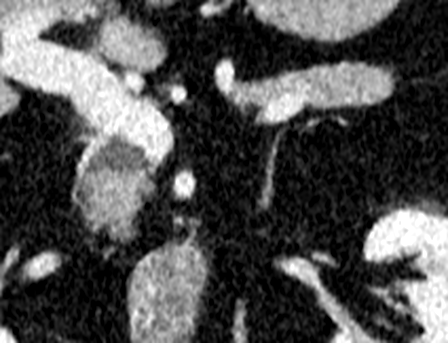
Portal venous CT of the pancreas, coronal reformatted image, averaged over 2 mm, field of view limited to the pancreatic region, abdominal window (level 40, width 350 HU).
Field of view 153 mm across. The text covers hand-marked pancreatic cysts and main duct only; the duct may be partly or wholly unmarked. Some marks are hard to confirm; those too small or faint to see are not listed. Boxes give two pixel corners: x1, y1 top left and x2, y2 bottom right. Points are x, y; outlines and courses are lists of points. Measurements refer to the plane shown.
There is a pancreatic cystic lesion, measuring about 19 x 12 mm on this plane. Its attenuation is about 15 HU. The edge of the cyst runs through 117,136 123,139 130,146 139,147 143,150 146,159 145,169 134,173 121,175 107,167 96,166 92,164 101,148.